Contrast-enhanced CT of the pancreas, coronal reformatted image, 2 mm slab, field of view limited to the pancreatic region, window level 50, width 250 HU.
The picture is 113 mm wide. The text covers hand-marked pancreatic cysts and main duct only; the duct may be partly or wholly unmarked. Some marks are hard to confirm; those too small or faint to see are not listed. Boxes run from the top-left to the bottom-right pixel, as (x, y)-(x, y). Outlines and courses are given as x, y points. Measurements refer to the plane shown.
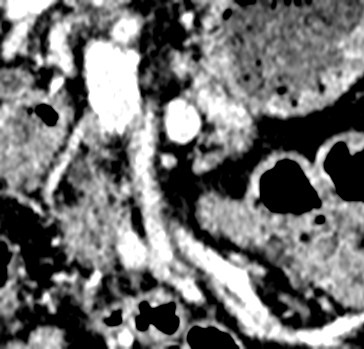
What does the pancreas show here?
A cyst is seen in the pancreas; it measures about 8 x 6 mm here. It measures about 15 HU. Cyst at (70, 162)-(90, 184).